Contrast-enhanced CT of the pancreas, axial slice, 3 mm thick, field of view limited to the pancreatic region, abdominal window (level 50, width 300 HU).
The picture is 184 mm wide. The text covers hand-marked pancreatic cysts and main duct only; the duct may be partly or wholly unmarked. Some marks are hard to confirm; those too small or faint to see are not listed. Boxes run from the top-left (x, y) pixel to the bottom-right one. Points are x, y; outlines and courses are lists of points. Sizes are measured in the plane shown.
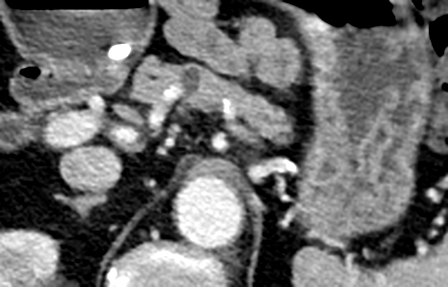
Pancreatic cystic lesion, about 12 by 8 mm in this plane. Its attenuation is about 25 HU. The main duct crosses this plane, about 3 mm wide. Cyst at (180, 68) to (198, 94). Main duct at (151, 77).